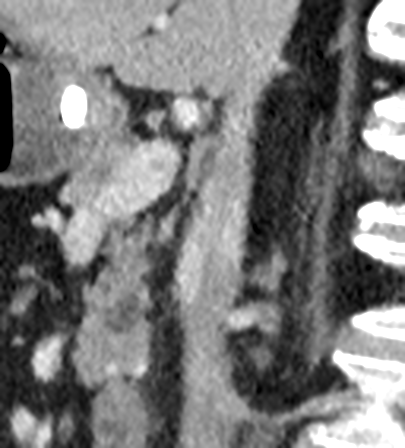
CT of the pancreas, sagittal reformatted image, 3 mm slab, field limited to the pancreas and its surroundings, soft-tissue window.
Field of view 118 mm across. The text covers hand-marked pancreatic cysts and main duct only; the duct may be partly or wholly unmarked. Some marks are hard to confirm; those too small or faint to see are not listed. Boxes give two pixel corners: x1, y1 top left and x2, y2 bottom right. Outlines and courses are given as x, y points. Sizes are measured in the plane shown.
There is a pancreatic cyst, measuring about 10 by 6 mm on this plane. The main pancreatic duct is cut across, about 3 mm in diameter. The edge of the cyst runs through 125,313 132,315 137,321 130,332 115,333 105,326 104,321 108,316 115,319. Position of the main duct: (100, 172).